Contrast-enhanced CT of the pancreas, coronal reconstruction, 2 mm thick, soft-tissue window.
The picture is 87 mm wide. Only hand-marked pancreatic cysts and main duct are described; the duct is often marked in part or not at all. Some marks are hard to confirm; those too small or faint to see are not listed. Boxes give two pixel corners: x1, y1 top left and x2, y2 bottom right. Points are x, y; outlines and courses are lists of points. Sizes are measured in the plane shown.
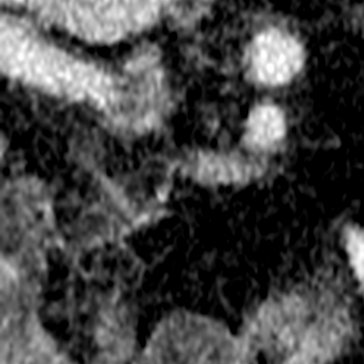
A cyst is seen in the pancreas; it measures about 8 by 2 mm here. Cyst at x1=131 y1=201 x2=161 y2=210.